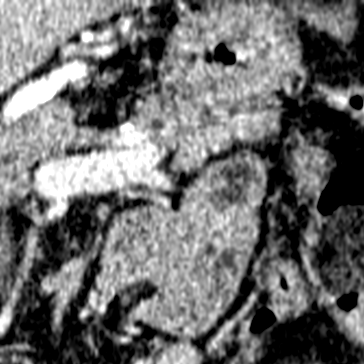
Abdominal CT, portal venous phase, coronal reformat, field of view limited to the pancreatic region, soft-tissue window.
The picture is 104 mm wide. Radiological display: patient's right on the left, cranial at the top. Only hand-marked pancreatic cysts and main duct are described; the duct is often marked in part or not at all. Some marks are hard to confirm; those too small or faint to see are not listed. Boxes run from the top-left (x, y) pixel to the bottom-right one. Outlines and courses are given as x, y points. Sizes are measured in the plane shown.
- Cysts: Pancreatic cystic lesion, about 4 mm in this plane.
- Main duct: The main pancreatic duct is cut across, about 3 mm wide.
- Position: Cyst at (156, 124). Position of the main duct: (8, 158).
- Impression: Pancreatic cystic lesion. Main pancreatic duct up to about 3 mm in this view.